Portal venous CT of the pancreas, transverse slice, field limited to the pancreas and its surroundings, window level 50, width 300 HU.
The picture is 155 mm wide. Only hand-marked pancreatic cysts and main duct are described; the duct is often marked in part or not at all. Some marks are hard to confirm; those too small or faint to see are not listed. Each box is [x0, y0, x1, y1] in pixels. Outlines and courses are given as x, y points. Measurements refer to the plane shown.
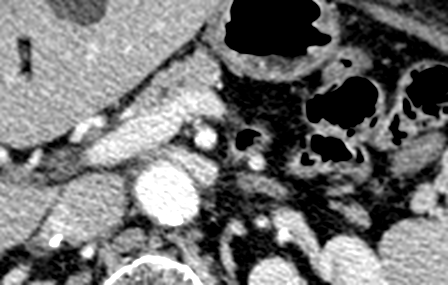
Description: A cystic lesion is seen in the pancreas; it measures about 4 mm here. Position of the cyst: (165, 92).
Impression: Cystic lesion in the pancreas.